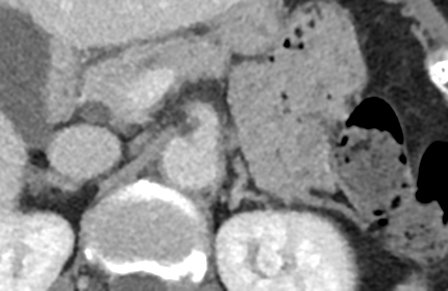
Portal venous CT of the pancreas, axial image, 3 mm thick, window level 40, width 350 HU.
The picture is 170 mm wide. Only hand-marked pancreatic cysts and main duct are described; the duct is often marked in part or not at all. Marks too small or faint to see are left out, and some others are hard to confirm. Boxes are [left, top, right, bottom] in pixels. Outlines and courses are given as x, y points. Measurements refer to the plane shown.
On this image: This slice does not pass through a cyst. The main duct crosses this plane, about 5 mm in diameter. Position of the main duct: (154, 58).
Summary: Main duct up to about 5 mm wide where seen.